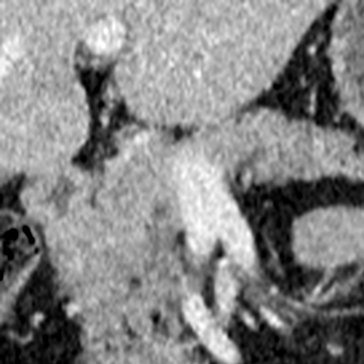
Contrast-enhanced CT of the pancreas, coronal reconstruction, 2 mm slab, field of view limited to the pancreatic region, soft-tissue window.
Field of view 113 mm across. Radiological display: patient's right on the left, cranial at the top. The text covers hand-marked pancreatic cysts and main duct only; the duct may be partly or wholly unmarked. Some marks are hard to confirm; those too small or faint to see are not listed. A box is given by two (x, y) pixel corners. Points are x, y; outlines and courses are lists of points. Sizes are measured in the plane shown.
Description: There is a pancreatic cystic lesion, measuring about 5 mm on this plane. Cyst at (152, 204)-(165, 217).
IMPRESSION: Cystic lesion in the pancreas.